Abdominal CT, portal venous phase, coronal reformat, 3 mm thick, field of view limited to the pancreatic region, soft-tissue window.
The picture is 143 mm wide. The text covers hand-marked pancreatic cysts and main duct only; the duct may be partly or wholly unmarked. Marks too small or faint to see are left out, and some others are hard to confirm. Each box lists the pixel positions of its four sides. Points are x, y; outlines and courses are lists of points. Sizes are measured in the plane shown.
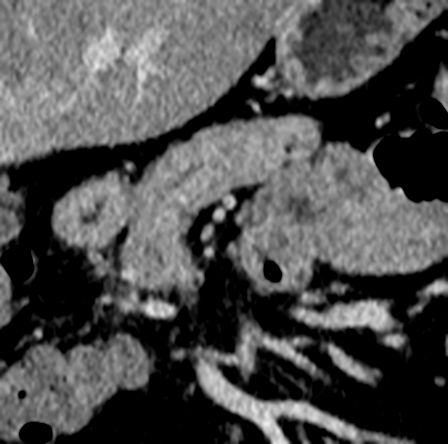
- Cysts: No pancreatic cyst is seen on this plane.
- Main duct: A 20 mm stretch of the main pancreatic duct lies in the plane, about 2 mm in diameter.
- Position: Course of the main duct: (162, 194) (177, 183) (198, 166).
- Impression: Main duct up to about 2 mm wide where seen.